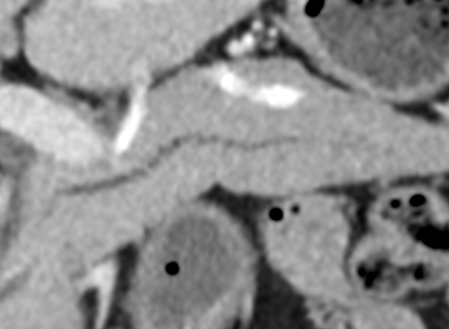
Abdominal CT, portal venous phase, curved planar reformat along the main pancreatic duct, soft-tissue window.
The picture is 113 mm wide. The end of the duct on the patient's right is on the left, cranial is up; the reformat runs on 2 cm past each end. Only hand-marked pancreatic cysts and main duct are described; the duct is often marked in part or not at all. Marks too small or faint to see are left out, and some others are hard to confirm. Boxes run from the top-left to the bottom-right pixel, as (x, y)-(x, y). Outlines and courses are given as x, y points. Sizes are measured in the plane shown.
The main pancreatic duct can be followed for about 65 mm in one stretch, and two shorter segments are also cut; it is about 3 mm wide. Course of the first duct segment: (72, 191) (115, 181) (162, 152) (204, 139) (264, 143) (309, 141). The second duct segment runs through (337, 146) (347, 147). Position of the third duct segment: (389, 150).